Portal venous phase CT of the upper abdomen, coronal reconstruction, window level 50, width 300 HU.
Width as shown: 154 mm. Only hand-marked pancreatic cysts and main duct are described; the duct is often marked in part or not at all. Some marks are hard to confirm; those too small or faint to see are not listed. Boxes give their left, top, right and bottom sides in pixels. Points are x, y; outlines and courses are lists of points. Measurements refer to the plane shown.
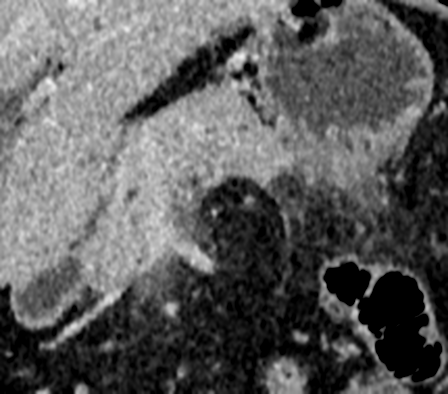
- Main duct: The main pancreatic duct meets this plane in two places, about 3 mm in caliber.
- Position: First duct segment at (131, 193). Second duct segment at (244, 127).
- Impression: Main duct up to about 3 mm wide where seen.